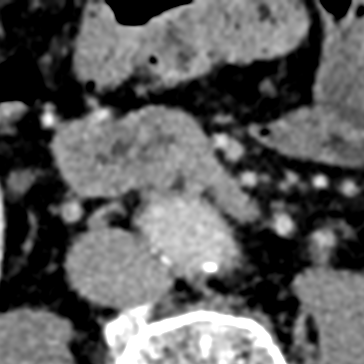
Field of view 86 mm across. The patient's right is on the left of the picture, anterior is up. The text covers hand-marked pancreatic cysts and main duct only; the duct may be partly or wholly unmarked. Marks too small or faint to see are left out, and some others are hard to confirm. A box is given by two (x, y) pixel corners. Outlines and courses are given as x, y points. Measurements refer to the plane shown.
Abdominal CT after intravenous contrast, transverse slice, 3 mm thick, window level 50, width 250 HU.
Description: Pancreatic cyst, about 9 x 4 mm in this plane. The edge of the cyst runs through (156, 132) (173, 134) (176, 139) (168, 146) (156, 146) (145, 154) (142, 153) (143, 146) (151, 140).
Summary: Pancreatic cyst.